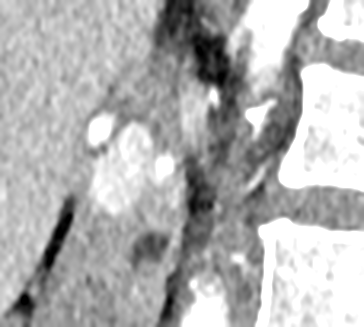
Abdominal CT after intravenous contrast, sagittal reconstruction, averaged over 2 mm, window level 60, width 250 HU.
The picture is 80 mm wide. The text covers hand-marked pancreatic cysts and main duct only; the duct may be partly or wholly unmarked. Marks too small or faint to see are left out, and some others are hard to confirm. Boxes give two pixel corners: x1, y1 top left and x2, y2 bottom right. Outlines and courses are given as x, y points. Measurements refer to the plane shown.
This plane shows a cyst in the pancreas, about 10 by 8 mm. Its attenuation is about 20 HU. The edge of the cyst runs through 145,230 165,232 168,236 168,249 158,262 144,262 135,267 129,256 137,237.